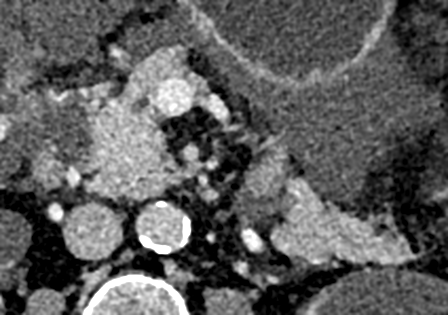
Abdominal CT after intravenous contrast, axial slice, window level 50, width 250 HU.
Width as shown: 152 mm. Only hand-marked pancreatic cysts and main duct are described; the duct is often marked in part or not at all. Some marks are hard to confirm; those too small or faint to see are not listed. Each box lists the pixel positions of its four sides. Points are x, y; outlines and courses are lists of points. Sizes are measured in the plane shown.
{"cysts": "This slice does not pass through a cyst.", "main duct": "The main duct crosses this plane, about 4 mm in diameter.", "position": "Position of the main duct: (139, 106).", "impression": "Main pancreatic duct up to about 4 mm in this view."}